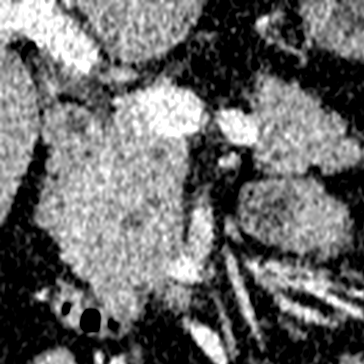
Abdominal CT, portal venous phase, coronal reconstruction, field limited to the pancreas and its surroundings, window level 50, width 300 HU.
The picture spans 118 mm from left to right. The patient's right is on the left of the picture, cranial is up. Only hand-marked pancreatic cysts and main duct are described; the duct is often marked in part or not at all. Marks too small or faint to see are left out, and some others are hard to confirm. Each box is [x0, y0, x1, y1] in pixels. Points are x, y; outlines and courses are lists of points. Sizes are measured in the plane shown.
FINDINGS: There are two pancreatic cysts in view. From left to right on the picture: The first is about 5 mm. The second measures about 7 mm. The main duct is cut in two separate segments on this plane, about 3 mm wide. Position of the first cyst: (60, 203). Second cyst at [121, 212, 142, 231]. First duct segment: (158, 154). Second duct segment at (287, 123).
Conclusion: Two cystic lesions of the pancreas on this image. Main duct up to about 3 mm wide where seen.